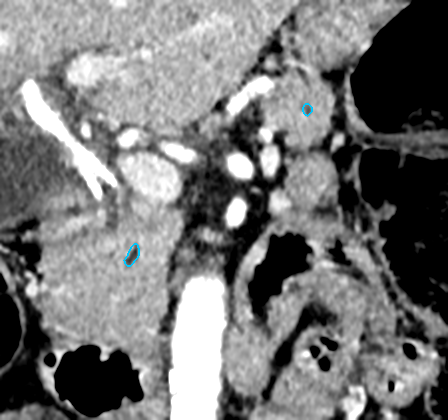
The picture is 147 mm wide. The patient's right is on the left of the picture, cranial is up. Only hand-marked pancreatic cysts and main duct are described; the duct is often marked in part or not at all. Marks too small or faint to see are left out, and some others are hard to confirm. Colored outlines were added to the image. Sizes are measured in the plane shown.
Portal venous CT of the pancreas, coronal reformatted image, field limited to the pancreas and its surroundings, window level 60, width 250 HU.
FINDINGS: The structure outlined in blue is the main pancreatic duct. The main duct is cut in two separate segments on this plane, 2 to 4 mm in caliber.
Summary: Main pancreatic duct up to about 4 mm in this view.